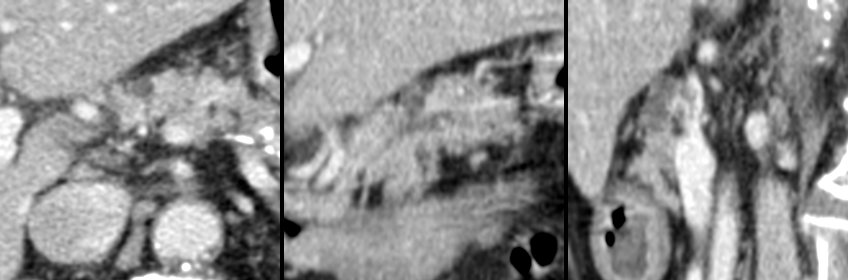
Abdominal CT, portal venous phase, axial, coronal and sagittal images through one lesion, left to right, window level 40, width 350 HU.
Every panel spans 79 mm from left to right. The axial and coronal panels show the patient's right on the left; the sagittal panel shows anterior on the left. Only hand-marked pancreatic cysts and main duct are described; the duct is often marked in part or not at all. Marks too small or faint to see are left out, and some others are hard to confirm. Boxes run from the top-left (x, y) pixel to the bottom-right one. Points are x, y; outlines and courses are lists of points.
The three planes cross in a pancreatic cyst. Here it spans about 9 mm from side to side, 7 mm from front to back and 11 mm from top to bottom. It extends beyond these planes, to about 14 mm at its longest. The main pancreatic duct is visible on the coronal panel, about 3 mm in diameter. The lesion comes within 1 mm of the main duct. Cyst on the axial panel at (134, 75) to (153, 96). The edge of the cyst on the coronal panel runs through 417,92 424,92 424,112 435,120 434,127 427,130 419,130 411,127 405,109 407,98. The edge of the cyst on the sagittal panel runs through 656,92 663,94 664,108 660,117 660,125 656,128 643,127 640,124 643,115 643,105 646,99.